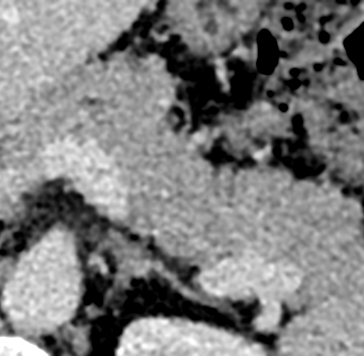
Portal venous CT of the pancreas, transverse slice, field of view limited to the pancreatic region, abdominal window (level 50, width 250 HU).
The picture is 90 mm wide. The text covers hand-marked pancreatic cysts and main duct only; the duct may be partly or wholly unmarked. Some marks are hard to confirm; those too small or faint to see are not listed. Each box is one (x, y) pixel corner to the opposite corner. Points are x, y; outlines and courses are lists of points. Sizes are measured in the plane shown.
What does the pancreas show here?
The main pancreatic duct is cut across, about 2 mm in diameter. Main duct: (87, 101).